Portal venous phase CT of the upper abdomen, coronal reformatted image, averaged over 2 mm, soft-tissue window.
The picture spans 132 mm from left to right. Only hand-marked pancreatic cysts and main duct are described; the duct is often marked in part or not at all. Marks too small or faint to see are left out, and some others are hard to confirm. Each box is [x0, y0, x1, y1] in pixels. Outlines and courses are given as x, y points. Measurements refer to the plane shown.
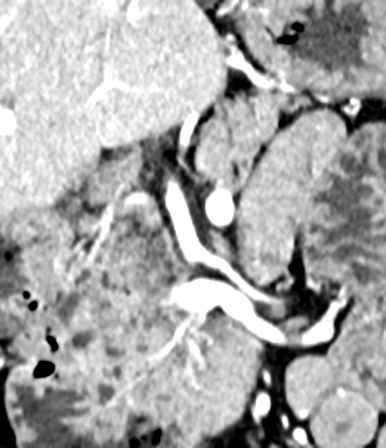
This plane does not pass through a cyst. The main pancreatic duct meets this plane in two places, 2 to 5 mm in caliber. First duct segment at (80, 341). Course of the second duct segment: 229,131 230,141.